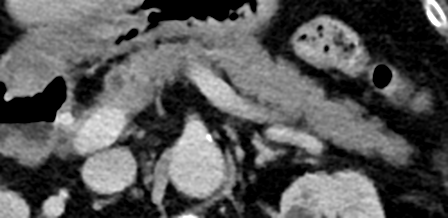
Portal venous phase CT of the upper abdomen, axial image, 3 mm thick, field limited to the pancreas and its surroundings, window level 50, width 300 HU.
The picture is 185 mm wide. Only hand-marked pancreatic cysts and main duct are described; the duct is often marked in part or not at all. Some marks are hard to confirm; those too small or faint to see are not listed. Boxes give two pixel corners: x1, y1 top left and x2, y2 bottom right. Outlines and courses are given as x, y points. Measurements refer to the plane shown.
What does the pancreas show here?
A cystic lesion is seen in the pancreas; it measures about 7 by 6 mm here. Cyst: x1=110 y1=74 x2=123 y2=89.